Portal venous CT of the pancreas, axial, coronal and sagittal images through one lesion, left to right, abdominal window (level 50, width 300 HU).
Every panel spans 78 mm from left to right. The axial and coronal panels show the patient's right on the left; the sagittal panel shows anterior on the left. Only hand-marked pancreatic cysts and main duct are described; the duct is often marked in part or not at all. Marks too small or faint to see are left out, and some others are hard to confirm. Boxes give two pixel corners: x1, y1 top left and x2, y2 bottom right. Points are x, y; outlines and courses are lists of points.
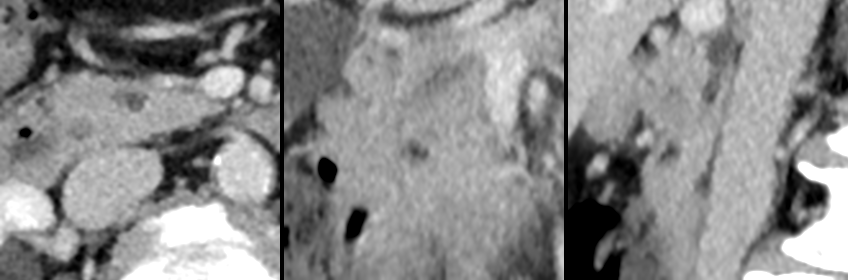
- Lesion: Pancreatic cyst, seen in three planes. Dimensions on these planes: 10 (transverse) x 6 (AP) x 7 (craniocaudal) mm.
- Main duct: The main duct can be seen on the coronal panel, about 4 mm in diameter.
- Position: Cyst on the axial panel at x1=111 y1=90 x2=146 y2=111. Cyst on the coronal panel at x1=400 y1=142 x2=429 y2=164. Cyst on the sagittal panel at x1=658 y1=142 x2=679 y2=167.
- Impression: 10 mm cyst in the pancreas.